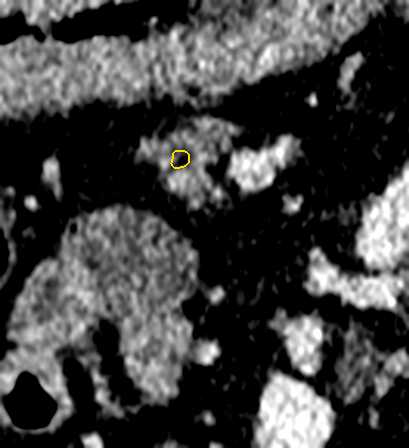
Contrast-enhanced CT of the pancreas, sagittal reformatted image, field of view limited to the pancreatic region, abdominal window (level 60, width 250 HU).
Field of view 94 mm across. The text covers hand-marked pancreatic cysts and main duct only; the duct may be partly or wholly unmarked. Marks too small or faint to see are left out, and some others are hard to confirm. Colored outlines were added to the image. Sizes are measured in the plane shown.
FINDINGS: The structure outlined in yellow is a cystic lesion of the pancreas. This plane shows a cystic lesion in the pancreas, about 4 mm.
Conclusion: Pancreatic cystic lesion, up to 4 mm.